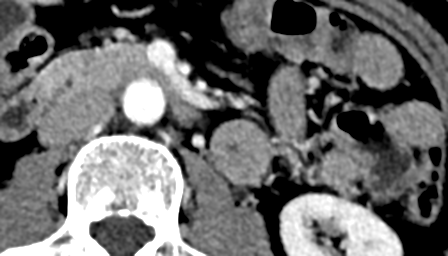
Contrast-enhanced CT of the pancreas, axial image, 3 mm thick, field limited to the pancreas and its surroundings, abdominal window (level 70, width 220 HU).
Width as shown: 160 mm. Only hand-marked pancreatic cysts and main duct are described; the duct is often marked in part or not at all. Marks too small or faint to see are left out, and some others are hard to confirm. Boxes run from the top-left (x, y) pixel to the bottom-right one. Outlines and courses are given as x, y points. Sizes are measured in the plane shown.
FINDINGS: No pancreatic cyst is seen on this slice. The main duct crosses this plane, about 3 mm wide. Position of the main duct: (69, 83).
Summary: Main pancreatic duct up to about 3 mm in this view.